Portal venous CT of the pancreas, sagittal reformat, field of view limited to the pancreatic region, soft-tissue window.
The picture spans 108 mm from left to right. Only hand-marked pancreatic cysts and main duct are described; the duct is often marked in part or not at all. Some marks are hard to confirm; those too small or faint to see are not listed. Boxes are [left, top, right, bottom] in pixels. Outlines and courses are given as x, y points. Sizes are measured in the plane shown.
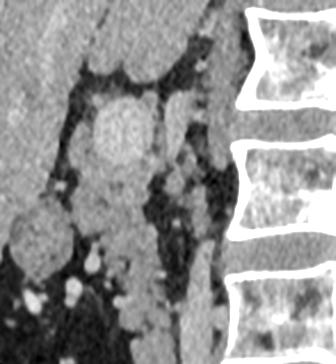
{"cysts": "Pancreatic cystic lesion, about 5 mm in this plane.", "measurements": "The distance from it to the main pancreatic duct is about 3 mm.", "main duct": "The main pancreatic duct is cut across, about 3 mm wide.", "position": "Cyst: (101, 201). Main duct: (118, 186).", "impression": "5 mm cystic lesion in the pancreas. Main pancreatic duct up to about 3 mm in this view."}